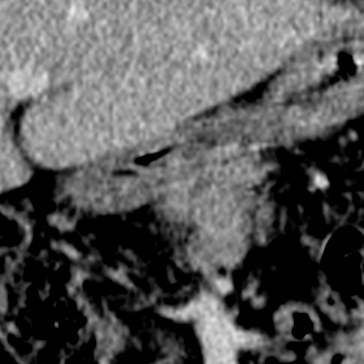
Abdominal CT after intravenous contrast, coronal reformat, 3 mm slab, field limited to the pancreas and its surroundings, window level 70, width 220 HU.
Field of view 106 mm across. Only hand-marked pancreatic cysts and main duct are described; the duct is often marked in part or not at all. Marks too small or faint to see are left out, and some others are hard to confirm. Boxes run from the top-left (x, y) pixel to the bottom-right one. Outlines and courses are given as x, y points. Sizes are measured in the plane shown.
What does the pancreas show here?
A cystic lesion is seen in the pancreas; it measures about 5 mm here. Cyst: (251, 213).